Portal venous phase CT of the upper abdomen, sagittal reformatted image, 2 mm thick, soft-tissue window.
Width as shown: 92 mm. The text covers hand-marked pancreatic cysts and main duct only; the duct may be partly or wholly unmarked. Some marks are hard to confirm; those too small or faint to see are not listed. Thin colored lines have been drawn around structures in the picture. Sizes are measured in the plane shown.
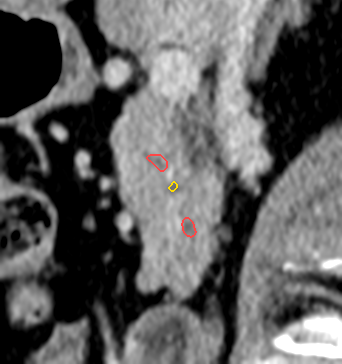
Findings: The structure outlined in yellow is a cystic lesion of the pancreas. The red outline marks the main pancreatic duct. The main duct is cut in two separate segments on this plane, about 3 mm in diameter.
Impression: Main duct up to about 3 mm wide where seen.